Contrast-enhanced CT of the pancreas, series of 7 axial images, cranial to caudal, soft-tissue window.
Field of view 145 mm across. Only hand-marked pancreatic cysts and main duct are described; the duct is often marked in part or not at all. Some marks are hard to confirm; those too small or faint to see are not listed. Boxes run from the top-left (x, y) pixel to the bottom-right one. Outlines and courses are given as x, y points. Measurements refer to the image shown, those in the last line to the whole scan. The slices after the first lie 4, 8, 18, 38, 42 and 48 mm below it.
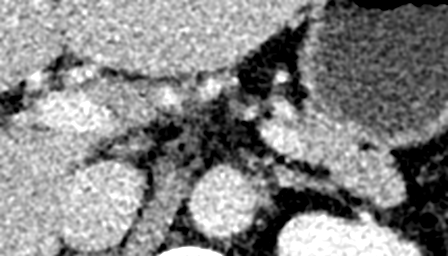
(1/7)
No pancreatic cyst is seen on this slice. The main duct crosses this plane, about 2 mm in diameter. Main duct at (357, 165).
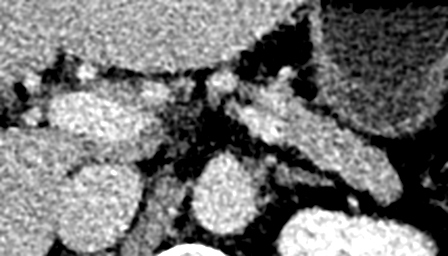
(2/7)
No pancreatic cyst is seen on this slice. The main pancreatic duct is cut across, about 2 mm in caliber. Main duct: (338, 145).
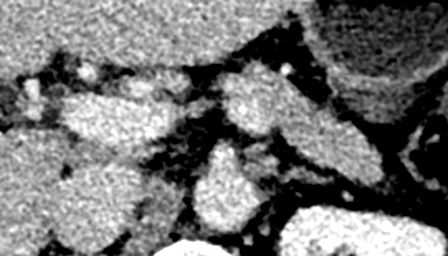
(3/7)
No pancreatic cyst is seen on this slice. The main duct crosses this plane, about 2 mm in diameter. Position of the main duct: (321, 130).
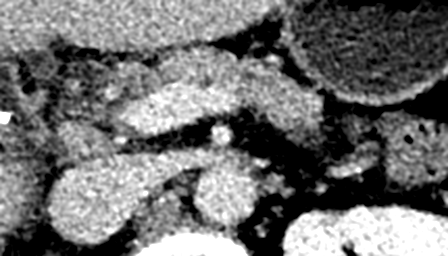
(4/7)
No pancreatic cyst is seen on this slice. The main duct can be followed for about 8 mm on this slice, about 2 mm in diameter. The main duct runs through 236,72 252,76.
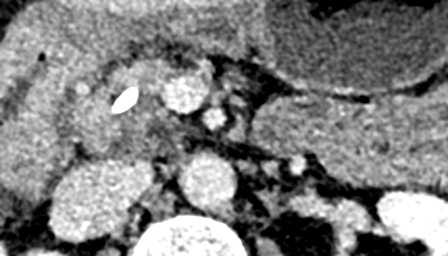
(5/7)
A single pancreatic lesion appears as two separate cystic areas that join on other planes. They are listed from left to right on the picture. The first is about 11 x 7 mm. The second measures about 9 by 7 mm. First part: (106, 128) to (131, 158). Position of the second part: (147, 119) to (172, 141).
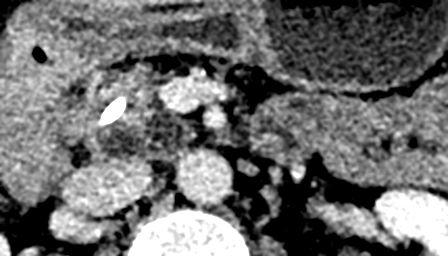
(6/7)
A single pancreatic lesion appears as two separate cystic areas that join on other planes. From left to right on the picture: The first is about 17 x 10 mm. The second measures about 12 mm. The first and second lie within 3 mm of each other; together they span about 27 x 13 mm. The first measures about 15 HU, against about 95 HU in the tissue around it. The first comes within 1 mm of the main duct here. The second measures about 15 HU, against about 65 HU in the tissue around it. The second comes within 1 mm of the main duct here. The main duct can be followed for about 13 mm on this slice, about 4 mm in diameter. First part at (102, 128) to (152, 158). Second part: (146, 112) to (182, 149). The main duct runs through 150,142 180,143.
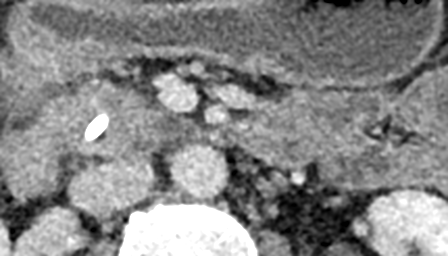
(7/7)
A single pancreatic lesion appears as two separate cystic areas that join on other planes. They are listed from left to right on the picture. The first measures about 4 mm. The second measures about 4 mm. The main pancreatic duct is cut across, about 4 mm in diameter. First part: (136, 146). Second part at (169, 120). Main duct at (173, 144).
Summary: One cyst in the pancreas, 27 mm. The main duct measures up to about 4 mm.